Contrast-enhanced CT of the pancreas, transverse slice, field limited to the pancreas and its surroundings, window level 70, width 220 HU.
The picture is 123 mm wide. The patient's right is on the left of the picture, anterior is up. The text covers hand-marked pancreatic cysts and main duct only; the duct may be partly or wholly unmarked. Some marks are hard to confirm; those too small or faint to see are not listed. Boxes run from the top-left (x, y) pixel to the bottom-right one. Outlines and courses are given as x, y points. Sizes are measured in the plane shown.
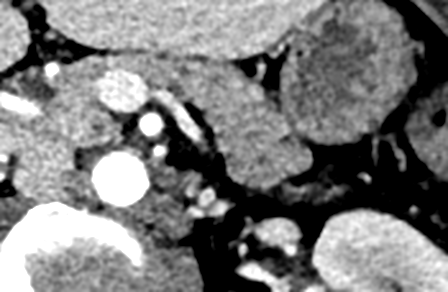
On this image: A cystic lesion is seen in the pancreas; it measures about 3 mm here. The main pancreatic duct meets this plane in two places, about 2 mm wide. Cyst at (98, 130). First duct segment: (183, 71). Second duct segment: (215, 79).
Conclusion: Cystic lesion in the pancreas. Main pancreatic duct up to about 2 mm in this view.